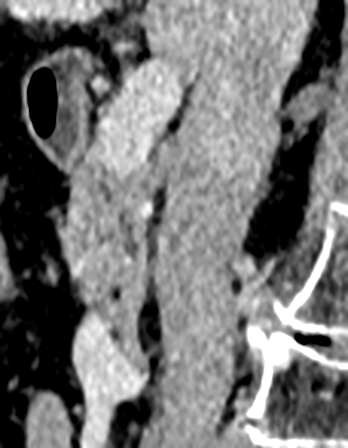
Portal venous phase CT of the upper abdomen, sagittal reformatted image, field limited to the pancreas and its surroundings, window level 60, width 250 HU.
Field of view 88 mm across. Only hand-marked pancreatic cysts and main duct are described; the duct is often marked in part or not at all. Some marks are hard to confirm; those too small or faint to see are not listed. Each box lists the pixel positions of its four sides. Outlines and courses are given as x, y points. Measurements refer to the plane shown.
On this image: Pancreatic cyst, about 4 mm in this plane. It lies about 8 mm from the main duct. The main pancreatic duct meets this plane in two places, about 3 mm wide. Cyst: (115, 292). First duct segment: (102, 186). Course of the second duct segment: (122, 219) (131, 250).
IMPRESSION: 4 mm cyst in the pancreas. Main duct up to about 3 mm wide where seen.